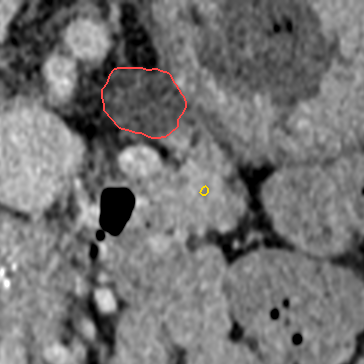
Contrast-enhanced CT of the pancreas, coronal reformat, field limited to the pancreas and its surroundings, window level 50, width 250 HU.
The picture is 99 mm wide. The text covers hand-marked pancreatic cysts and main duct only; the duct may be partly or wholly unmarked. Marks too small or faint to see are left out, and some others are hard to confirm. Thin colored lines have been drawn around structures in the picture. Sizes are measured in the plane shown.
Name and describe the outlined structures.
The structure outlined in red is a cystic lesion of the pancreas. The structure outlined in yellow is the main pancreatic duct. Pancreatic cyst, about 23 x 20 mm in this plane. Its attenuation is about 5 HU.